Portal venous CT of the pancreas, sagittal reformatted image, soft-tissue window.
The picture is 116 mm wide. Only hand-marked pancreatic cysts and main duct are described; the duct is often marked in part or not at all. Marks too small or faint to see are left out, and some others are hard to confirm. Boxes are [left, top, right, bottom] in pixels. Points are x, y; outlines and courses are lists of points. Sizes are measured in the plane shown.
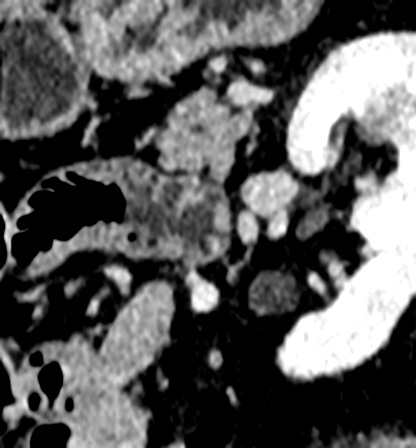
Description: This plane does not pass through a cyst. The main duct crosses this plane, about 3 mm wide. Main duct: (198, 128).
IMPRESSION: Main pancreatic duct up to about 3 mm in this view.